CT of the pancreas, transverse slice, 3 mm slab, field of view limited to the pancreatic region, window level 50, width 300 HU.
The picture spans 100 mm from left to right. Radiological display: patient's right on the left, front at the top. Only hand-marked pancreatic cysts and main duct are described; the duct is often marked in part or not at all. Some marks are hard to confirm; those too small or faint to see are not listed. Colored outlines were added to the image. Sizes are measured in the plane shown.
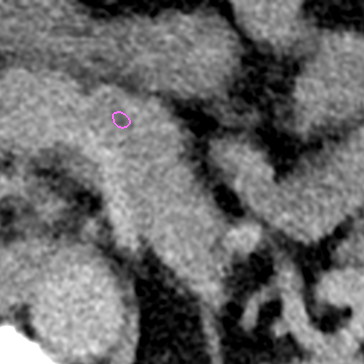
FINDINGS: The pink outline marks a pancreatic cyst. Pancreatic cyst, about 5 mm in this plane.
Summary: Cyst in the pancreas.